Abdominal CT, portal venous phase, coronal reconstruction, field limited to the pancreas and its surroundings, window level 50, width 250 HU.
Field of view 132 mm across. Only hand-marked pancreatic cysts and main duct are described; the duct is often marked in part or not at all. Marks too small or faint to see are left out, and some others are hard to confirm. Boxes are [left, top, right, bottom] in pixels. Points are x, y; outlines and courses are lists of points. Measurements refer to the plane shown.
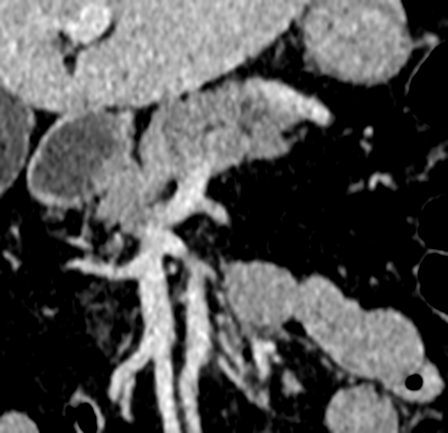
On this image: A cystic lesion is seen in the pancreas; it measures about 4 mm here. Cyst: (245, 129).
Impression: Pancreatic cystic lesion, up to 4 mm.